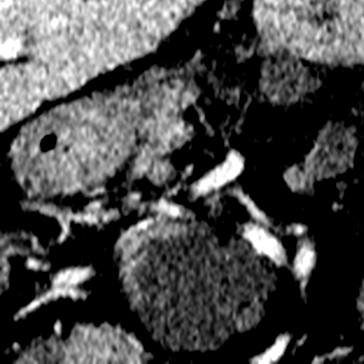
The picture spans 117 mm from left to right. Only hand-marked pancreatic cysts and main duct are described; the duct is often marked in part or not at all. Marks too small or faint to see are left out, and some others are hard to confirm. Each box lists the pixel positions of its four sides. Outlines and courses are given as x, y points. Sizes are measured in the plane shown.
Contrast-enhanced CT of the pancreas, coronal reformat, averaged over 2 mm, field of view limited to the pancreatic region, abdominal window (level 70, width 220 HU).
This plane shows a cystic lesion in the pancreas, about 48 by 37 mm. Its attenuation is about 5 HU. Cyst at left=132, top=225, right=277, bottom=353.